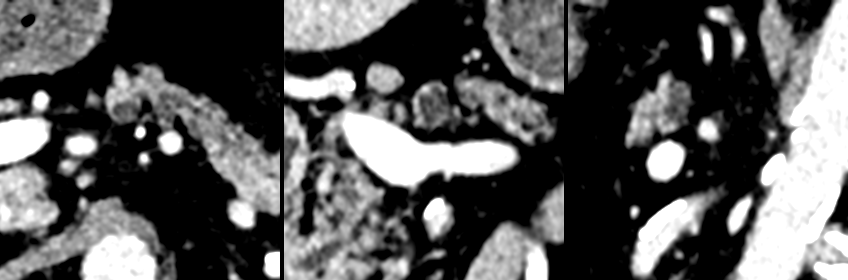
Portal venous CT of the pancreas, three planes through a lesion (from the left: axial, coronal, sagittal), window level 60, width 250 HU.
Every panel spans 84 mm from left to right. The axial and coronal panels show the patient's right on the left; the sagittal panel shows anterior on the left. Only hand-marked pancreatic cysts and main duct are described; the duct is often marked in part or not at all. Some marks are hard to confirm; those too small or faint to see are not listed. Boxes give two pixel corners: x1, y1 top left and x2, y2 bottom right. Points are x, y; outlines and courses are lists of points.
Description: All three panels show a cystic lesion in the pancreas. Here it spans about 7 mm from side to side, 5 mm from front to back and 4 mm from top to bottom. The main duct can be seen on the axial and coronal panels, about 3 mm wide. At its closest the lesion is about 8 mm from the main duct. Cyst on the axial panel at x1=115 y1=102 x2=138 y2=118. Cyst on the coronal panel at x1=421 y1=92 x2=444 y2=103. Cyst on the sagittal panel at x1=671 y1=92 x2=686 y2=103.
Impression: Pancreatic cystic lesion, up to 7 mm.